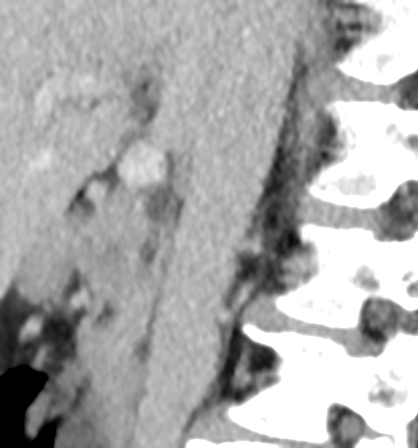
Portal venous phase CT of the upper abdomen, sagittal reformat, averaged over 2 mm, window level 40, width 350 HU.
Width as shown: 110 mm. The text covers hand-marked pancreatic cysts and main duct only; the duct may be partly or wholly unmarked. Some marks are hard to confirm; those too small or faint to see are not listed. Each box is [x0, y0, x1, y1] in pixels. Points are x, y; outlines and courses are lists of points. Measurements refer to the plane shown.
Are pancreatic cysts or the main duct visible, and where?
Pancreatic cystic lesion, about 8 x 4 mm in this plane. Position of the cyst: [93, 303, 115, 329].